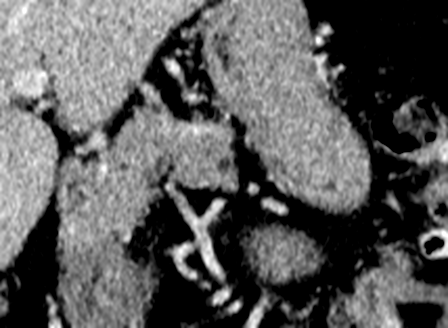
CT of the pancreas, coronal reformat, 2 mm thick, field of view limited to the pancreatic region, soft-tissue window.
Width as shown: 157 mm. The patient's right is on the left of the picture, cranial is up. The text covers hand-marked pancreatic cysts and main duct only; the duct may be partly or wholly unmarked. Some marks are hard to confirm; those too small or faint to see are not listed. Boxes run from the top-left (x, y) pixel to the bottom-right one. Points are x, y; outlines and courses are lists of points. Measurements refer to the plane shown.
FINDINGS: This plane shows a cystic lesion in the pancreas, about 6 by 5 mm. The main duct crosses this plane, about 2 mm in caliber. Cyst: (216, 157) to (228, 174). Main duct at (124, 167).
IMPRESSION: 6 mm cystic lesion in the pancreas. Main duct up to about 2 mm wide where seen.